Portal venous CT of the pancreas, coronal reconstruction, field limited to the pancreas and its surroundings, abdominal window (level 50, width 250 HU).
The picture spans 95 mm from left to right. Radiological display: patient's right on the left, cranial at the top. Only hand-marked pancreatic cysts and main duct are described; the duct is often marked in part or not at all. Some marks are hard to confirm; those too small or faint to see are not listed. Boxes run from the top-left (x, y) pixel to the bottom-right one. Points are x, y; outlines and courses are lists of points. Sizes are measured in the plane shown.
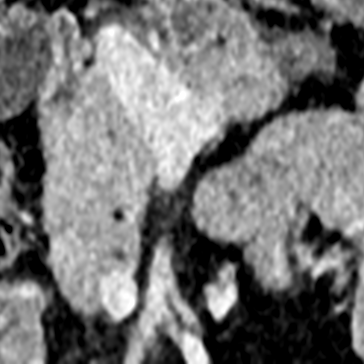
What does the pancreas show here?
There is a pancreatic cystic lesion, measuring about 4 mm on this plane. The main pancreatic duct is cut across, about 3 mm in caliber. Position of the cyst: (117, 213). Position of the main duct: (111, 134).